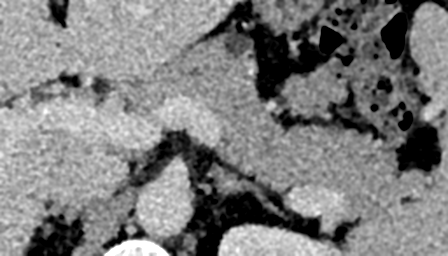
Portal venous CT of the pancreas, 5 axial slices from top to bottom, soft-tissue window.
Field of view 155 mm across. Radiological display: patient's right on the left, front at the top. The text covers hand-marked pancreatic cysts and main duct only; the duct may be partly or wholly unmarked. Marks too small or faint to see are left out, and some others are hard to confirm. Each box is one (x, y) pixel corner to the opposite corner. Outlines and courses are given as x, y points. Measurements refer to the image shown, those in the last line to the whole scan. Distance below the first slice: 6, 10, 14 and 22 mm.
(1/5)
This slice shows a cystic lesion in the pancreas, about 10 x 9 mm. The main pancreatic duct is cut across, about 2 mm in caliber. Cyst at (223, 32) to (249, 56). Main duct at (194, 71).
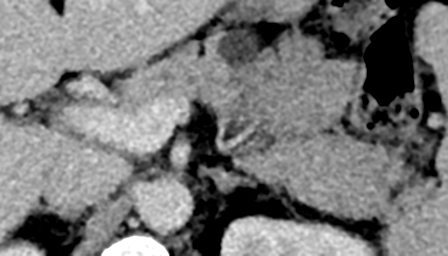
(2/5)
Pancreatic cystic lesion, about 1.5 x 1.4 cm in this plane. The main pancreatic duct is cut across, about 2 mm wide. Cyst: (218, 27) to (258, 67). Main duct: (166, 76).
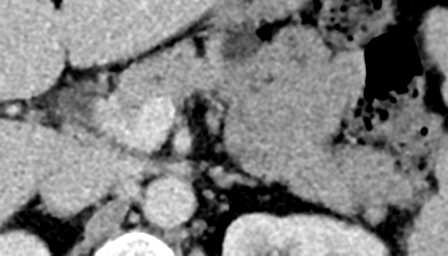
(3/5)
A cystic lesion is seen in the pancreas; it measures about 12 x 9 mm here. The main duct crosses this plane, about 2 mm in diameter. Position of the cyst: (225, 31) to (259, 60). Position of the main duct: (158, 78).
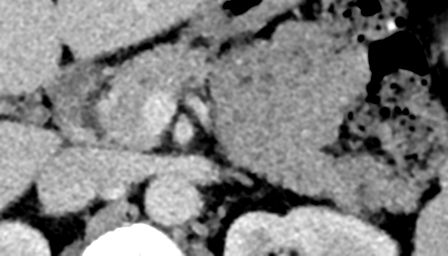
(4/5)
There is a pancreatic cystic lesion, measuring about 5 mm on this slice. The main duct crosses this plane, about 2 mm in caliber. Cyst at (233, 36) to (246, 48). Main duct: (143, 81).
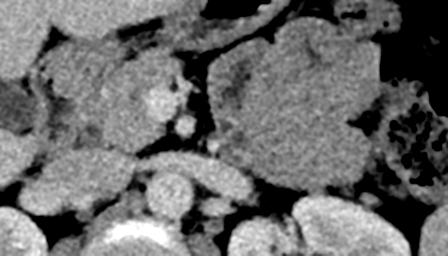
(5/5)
No pancreatic cyst is seen on this slice. The main duct crosses this plane, about 2 mm wide. Position of the main duct: (134, 94).
Impression: Pancreatic cystic lesion, up to 18 mm.